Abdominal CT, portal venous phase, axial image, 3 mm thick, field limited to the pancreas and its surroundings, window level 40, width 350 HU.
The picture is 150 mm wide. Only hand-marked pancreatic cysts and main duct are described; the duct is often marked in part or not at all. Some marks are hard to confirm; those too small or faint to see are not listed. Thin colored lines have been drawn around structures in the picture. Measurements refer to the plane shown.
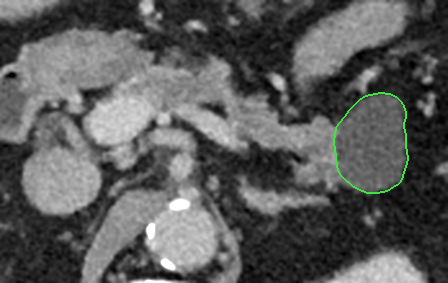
- Outlines: The green outline marks a pancreatic cyst.
- Cysts: This slice shows a cystic lesion in the pancreas, about 33 by 25 mm.
- Measurements: It measures about 0 HU.
- Impression: Pancreatic cystic lesion, up to 33 mm.